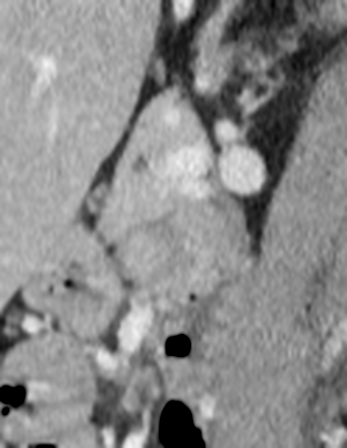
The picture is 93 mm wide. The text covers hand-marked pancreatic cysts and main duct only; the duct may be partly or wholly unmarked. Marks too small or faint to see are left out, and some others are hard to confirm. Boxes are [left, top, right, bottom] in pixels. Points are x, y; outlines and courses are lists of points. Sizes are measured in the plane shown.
Abdominal CT, portal venous phase, sagittal reconstruction, 2 mm thick, soft-tissue window.
This plane does not pass through a cyst. The main pancreatic duct is cut across, about 3 mm wide. Main duct: (141, 162).